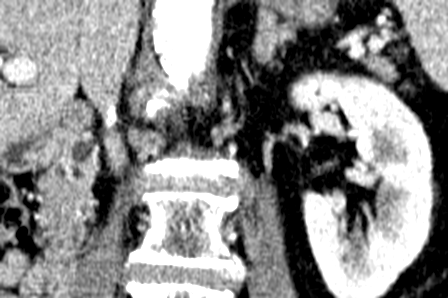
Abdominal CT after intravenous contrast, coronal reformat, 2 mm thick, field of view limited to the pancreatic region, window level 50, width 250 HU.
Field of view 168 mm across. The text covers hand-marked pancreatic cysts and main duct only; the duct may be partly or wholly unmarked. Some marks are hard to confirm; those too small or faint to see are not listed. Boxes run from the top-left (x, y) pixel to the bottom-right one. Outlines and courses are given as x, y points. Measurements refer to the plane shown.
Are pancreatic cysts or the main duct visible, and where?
No pancreatic cyst is seen on this plane. The main duct crosses this plane, about 4 mm wide. Main duct: (76, 171).